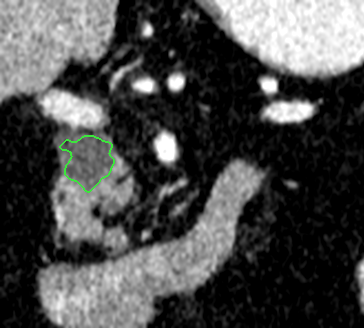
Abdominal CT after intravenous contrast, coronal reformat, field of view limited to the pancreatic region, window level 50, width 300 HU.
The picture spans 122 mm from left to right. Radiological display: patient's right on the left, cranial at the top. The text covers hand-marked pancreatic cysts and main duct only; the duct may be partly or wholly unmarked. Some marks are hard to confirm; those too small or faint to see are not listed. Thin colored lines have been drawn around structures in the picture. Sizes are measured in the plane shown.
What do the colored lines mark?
The structure outlined in green is a cystic lesion of the pancreas. There is a pancreatic cyst, measuring about 18 x 16 mm on this plane. Its attenuation is about 20 HU.